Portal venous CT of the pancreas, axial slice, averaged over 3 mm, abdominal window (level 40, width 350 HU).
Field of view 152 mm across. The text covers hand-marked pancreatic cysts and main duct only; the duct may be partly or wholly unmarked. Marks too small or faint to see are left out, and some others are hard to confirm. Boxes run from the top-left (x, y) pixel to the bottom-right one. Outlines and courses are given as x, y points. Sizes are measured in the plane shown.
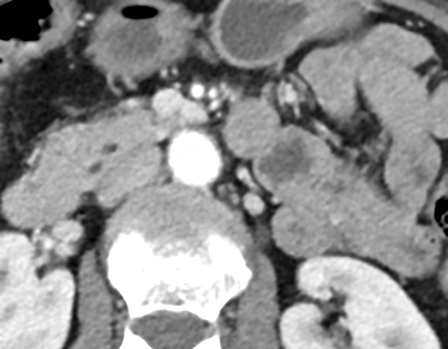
{"cysts": "No pancreatic cyst is seen on this slice.", "main duct": "The main pancreatic duct is cut across, about 4 mm in caliber.", "position": "Position of the main duct: (109, 148).", "impression": "Main duct up to about 4 mm wide where seen."}